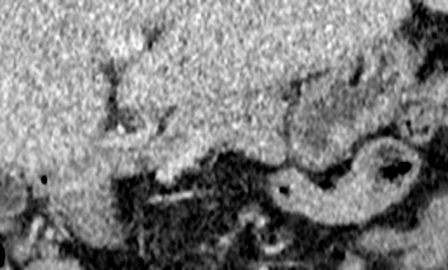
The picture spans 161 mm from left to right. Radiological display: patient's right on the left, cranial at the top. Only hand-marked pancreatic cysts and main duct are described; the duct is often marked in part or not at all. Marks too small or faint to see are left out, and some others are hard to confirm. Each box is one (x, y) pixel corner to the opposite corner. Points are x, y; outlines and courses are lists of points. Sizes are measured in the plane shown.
CT of the pancreas, coronal reconstruction, soft-tissue window.
- Cysts: No pancreatic cyst is seen on this plane.
- Main duct: The main duct crosses this plane, about 2 mm in caliber.
- Position: Position of the main duct: (248, 117).
- Impression: Main pancreatic duct up to about 2 mm in this view.